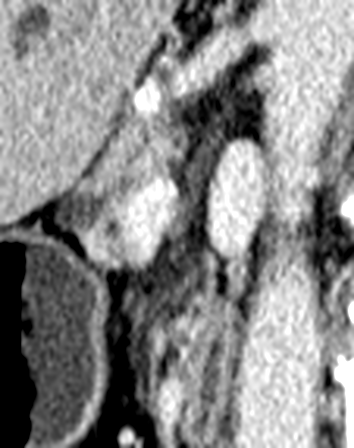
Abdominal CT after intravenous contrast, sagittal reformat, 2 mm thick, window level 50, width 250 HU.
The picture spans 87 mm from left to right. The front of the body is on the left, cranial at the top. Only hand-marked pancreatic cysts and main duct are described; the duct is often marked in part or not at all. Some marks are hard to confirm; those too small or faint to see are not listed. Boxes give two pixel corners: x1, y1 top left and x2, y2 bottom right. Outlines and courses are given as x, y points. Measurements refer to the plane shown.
Findings: Pancreatic cystic lesion, about 15 by 10 mm in this plane. Its attenuation is about 10 HU. The main duct crosses this plane, about 3 mm in caliber. Outline of the cyst: 87,189 108,193 107,213 90,228 68,230 60,220 55,218 53,209 77,192. Position of the main duct: (111, 228).
IMPRESSION: Pancreatic cystic lesion, up to 15 mm. Main duct up to about 3 mm wide where seen.